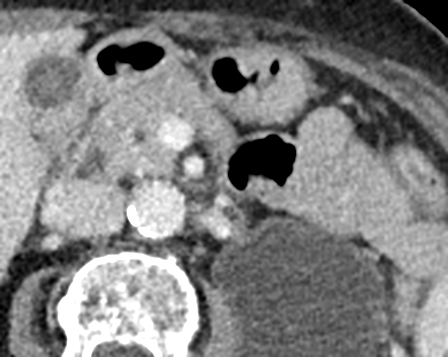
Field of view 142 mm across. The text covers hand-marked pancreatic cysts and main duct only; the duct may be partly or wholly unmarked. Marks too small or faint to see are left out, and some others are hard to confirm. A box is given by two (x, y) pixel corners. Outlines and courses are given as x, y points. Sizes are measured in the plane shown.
Portal venous phase CT of the upper abdomen, transverse slice, 3 mm thick, field of view limited to the pancreatic region, window level 40, width 350 HU.
Description: This slice does not pass through a cyst. The main duct crosses this plane, about 4 mm in diameter. Main duct: (139, 136).
IMPRESSION: Main pancreatic duct up to about 4 mm in this view.